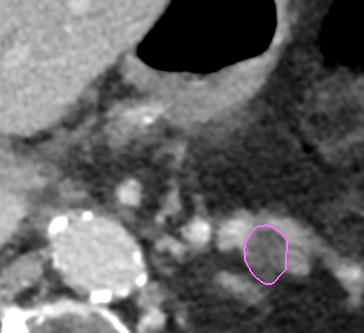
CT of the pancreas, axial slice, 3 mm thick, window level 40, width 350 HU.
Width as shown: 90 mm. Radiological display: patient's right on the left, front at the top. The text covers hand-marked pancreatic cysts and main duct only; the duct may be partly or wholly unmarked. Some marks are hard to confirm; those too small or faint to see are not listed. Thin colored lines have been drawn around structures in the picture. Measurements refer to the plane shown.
The structure outlined in pink is a cystic lesion of the pancreas. There is a pancreatic cystic lesion, measuring about 14 x 10 mm on this slice. It measures about 5 HU.